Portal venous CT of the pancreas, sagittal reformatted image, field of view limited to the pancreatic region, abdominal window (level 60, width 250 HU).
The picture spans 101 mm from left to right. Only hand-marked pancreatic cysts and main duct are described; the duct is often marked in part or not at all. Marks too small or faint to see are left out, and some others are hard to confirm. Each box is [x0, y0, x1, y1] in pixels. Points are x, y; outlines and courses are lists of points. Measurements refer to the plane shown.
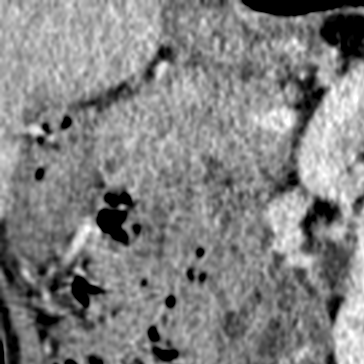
A cyst is seen in the pancreas; it measures about 5 mm here. The distance from it to the main pancreatic duct is about 5 mm. The main duct is cut in two separate segments on this plane, about 3 mm in diameter. Cyst at (111, 166). Position of the first duct segment: (115, 139). Second duct segment at (209, 113).